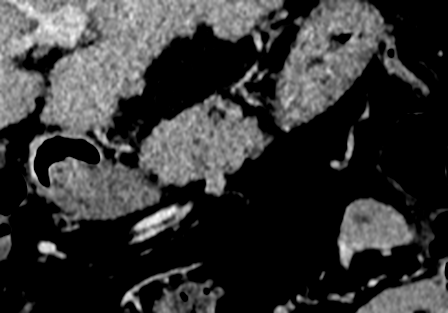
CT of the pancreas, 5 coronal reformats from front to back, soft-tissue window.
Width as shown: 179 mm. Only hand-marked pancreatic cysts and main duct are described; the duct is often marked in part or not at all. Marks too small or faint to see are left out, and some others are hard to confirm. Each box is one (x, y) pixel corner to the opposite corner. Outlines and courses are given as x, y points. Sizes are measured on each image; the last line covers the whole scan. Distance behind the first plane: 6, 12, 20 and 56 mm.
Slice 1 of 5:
This plane shows two cystic lesions in the pancreas. They are listed from left to right on the picture. The first is about 4 mm. The second measures about 4 mm. Position of the first cyst: (196, 141). Second cyst at (253, 150).
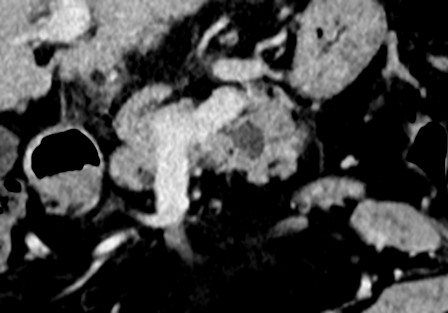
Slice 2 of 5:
This plane shows a cystic lesion in the pancreas, about 16 x 13 mm. Its attenuation is about 5 HU; the surrounding tissue measures about 65 HU. The main duct crosses this plane, about 2 mm in diameter. Position of the cyst: (230, 121) to (263, 159). Position of the main duct: (271, 141).
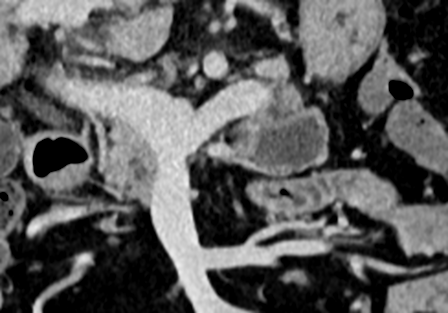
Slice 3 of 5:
There are three pancreatic cystic lesions in view. From left to right on the picture: The first measures about 4 mm. The second measures about 6 x 4 mm. The third measures about 30 mm. The third measures about 5 HU. The main pancreatic duct is cut across, about 3 mm wide. Position of the first cyst: (132, 162). Second cyst at (235, 130) to (248, 140). Third cyst at (253, 95) to (324, 166). Main duct at (136, 150).
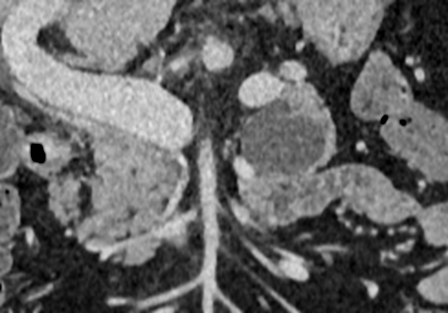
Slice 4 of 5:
There are two pancreatic cystic lesions in view. From left to right on the picture: The first measures about 4 mm. The second measures about 35 x 31 mm. The second measures about 5 HU. The main pancreatic duct is cut across, about 3 mm wide. First cyst at (133, 171). Second cyst at (240, 98) to (325, 176). Main duct: (124, 146).
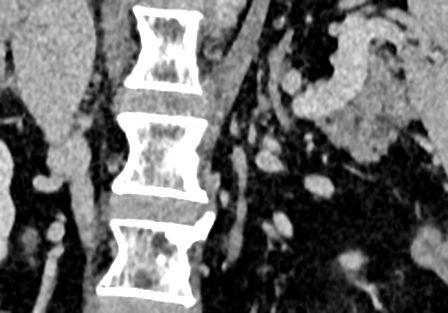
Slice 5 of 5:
Pancreatic cystic lesion, about 3 mm in this plane. The main pancreatic duct runs in this plane for about 10 mm, about 3 mm in diameter. Position of the cyst: (374, 149). The main duct runs through 354,134 358,119.
Summary: The largest cystic lesion measures up to 36 mm. Main pancreatic duct up to about 4 mm.